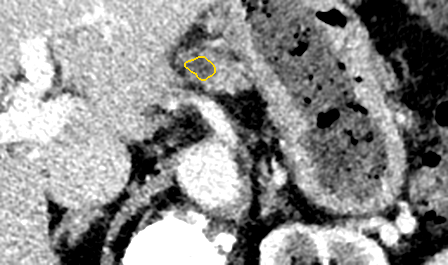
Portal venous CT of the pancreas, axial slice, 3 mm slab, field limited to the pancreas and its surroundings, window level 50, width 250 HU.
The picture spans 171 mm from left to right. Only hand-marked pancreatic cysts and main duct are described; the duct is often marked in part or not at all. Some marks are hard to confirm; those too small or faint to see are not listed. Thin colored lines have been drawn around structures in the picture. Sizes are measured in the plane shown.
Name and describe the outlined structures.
The structure outlined in yellow is a cystic lesion of the pancreas. There is a pancreatic cystic lesion, measuring about 11 x 8 mm on this slice. Its attenuation is about 25 HU.